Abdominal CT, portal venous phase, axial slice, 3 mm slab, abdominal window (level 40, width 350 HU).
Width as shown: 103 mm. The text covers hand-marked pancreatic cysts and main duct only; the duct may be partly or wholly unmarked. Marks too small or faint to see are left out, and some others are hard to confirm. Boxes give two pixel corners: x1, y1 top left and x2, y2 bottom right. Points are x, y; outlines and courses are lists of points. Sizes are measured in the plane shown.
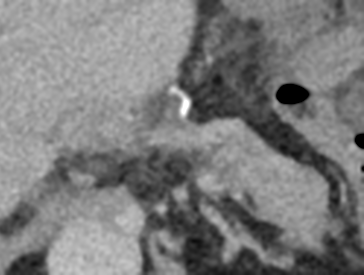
A single pancreatic lesion appears as two separate cystic areas that join on other planes. They are listed from left to right, the upper first where one lies above another. The first measures about 5 mm. The second is about 3 mm. First part: x1=210 y1=143 x2=222 y2=156. Second part at (222, 174).